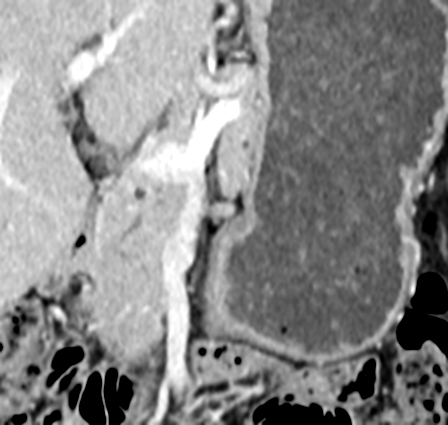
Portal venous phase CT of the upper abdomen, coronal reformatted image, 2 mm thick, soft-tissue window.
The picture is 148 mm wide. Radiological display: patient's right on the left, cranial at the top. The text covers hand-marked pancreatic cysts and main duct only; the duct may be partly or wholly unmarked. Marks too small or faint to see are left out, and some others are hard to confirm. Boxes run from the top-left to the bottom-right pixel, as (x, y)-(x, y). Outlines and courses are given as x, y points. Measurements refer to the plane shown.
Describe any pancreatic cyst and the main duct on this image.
This plane does not pass through a cyst. The main pancreatic duct meets this plane in three places, 2 to 4 mm in caliber. Position of the first duct segment: (139, 193). Second duct segment at (136, 223). Position of the third duct segment: (246, 144).